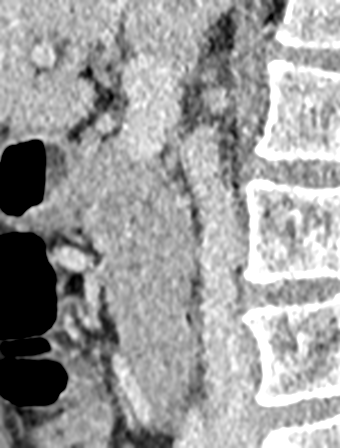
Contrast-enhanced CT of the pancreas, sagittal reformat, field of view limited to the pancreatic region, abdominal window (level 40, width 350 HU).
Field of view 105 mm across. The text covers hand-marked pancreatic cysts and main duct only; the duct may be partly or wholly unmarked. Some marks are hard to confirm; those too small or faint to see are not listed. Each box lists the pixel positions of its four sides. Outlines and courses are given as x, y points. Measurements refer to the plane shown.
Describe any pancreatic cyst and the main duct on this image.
Two pancreatic cystic lesions are seen on this plane. They are listed from left to right on the picture. The first is about 3 mm. The second measures about 4 mm. Position of the first cyst: (133, 218). Second cyst: (147, 206).